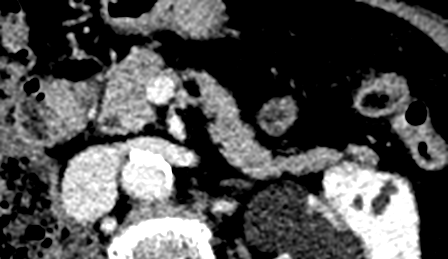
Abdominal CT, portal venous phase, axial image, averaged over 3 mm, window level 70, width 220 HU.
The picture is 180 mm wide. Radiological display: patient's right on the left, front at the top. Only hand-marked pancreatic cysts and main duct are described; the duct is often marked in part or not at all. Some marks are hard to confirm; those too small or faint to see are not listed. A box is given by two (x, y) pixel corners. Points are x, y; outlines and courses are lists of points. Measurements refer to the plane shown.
- Main duct: The main pancreatic duct meets this plane in two places, about 2 mm in diameter.
- Position: First duct segment: (132, 92). Second duct segment at (228, 126).
- Impression: Main duct up to about 2 mm wide where seen.